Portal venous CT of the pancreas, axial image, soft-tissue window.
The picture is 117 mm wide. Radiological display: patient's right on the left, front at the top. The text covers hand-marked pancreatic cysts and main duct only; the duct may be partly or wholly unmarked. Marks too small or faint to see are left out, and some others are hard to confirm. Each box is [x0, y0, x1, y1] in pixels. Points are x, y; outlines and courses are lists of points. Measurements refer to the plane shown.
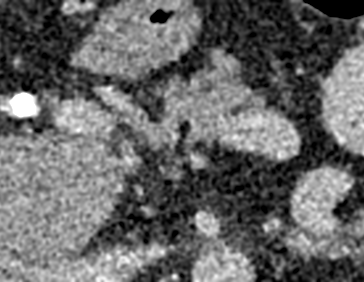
FINDINGS: There is a pancreatic cyst, measuring about 4 mm on this slice. Position of the cyst: (208, 88).
IMPRESSION: Cyst in the pancreas.